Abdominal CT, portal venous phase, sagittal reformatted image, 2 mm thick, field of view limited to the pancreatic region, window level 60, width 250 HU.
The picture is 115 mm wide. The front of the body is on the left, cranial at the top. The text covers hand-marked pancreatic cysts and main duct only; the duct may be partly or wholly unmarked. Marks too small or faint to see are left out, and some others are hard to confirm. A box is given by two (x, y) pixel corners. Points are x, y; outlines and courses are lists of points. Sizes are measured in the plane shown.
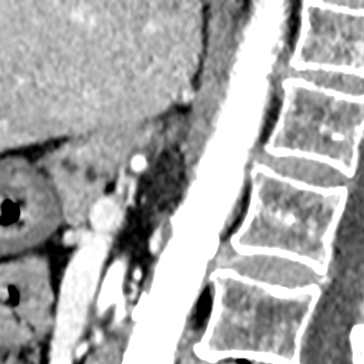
FINDINGS: This plane shows a cyst in the pancreas, about 5 mm. The main duct crosses this plane, about 3 mm in diameter. Cyst at (61, 158)-(76, 173). Main duct at (90, 172).
IMPRESSION: Pancreatic cyst. Main pancreatic duct up to about 3 mm in this view.